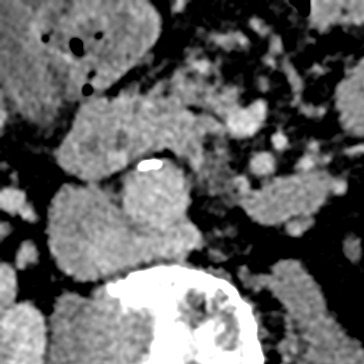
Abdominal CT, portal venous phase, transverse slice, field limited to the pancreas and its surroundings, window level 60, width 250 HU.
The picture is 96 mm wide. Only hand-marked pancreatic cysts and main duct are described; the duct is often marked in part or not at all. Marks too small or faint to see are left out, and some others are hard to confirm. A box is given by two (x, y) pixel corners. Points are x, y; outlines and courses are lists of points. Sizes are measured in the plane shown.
Description: This slice shows a cyst in the pancreas, about 4 mm. Position of the cyst: (91, 145).
Impression: Cyst in the pancreas.